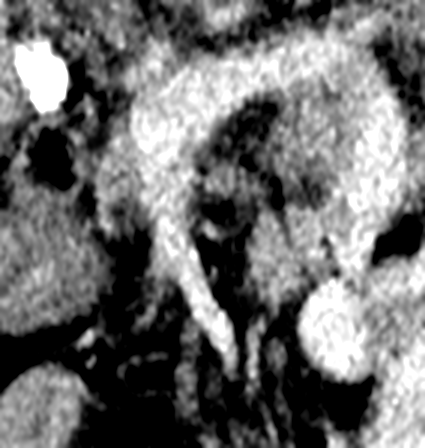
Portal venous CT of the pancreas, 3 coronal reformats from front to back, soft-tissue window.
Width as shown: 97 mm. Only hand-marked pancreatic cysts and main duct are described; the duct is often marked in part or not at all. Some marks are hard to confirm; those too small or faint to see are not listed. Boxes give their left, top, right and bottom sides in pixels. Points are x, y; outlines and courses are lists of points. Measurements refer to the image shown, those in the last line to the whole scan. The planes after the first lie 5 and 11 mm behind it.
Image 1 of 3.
A cystic lesion is seen in the pancreas; it measures about 8 mm here. Cyst at left=111, top=193, right=146, bottom=228.
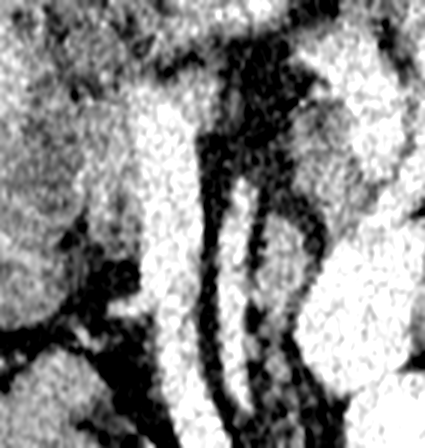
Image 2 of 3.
There is a pancreatic cystic lesion, measuring about 6 by 4 mm on this plane. Cyst: left=96, top=222, right=121, bottom=238.
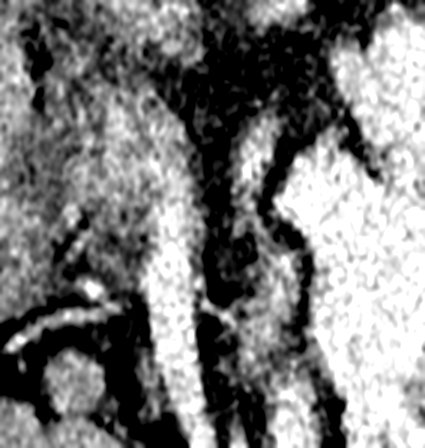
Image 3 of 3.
This plane shows a cystic lesion in the pancreas, about 7 x 5 mm. Cyst at left=94, top=221, right=118, bottom=249.
IMPRESSION: The largest cystic lesion measures up to 21 mm.